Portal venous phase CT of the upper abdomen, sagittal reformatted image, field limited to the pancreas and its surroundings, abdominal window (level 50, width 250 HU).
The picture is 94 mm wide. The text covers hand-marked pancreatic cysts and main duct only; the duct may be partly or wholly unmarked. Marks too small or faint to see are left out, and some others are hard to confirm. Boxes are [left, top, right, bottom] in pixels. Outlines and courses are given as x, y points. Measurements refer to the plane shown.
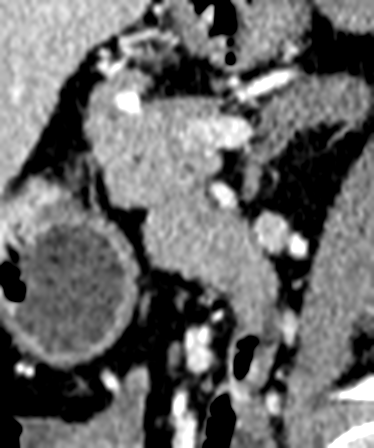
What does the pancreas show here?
There is a pancreatic cystic lesion, measuring about 3 mm on this plane. The main pancreatic duct is cut across, about 3 mm in caliber. Position of the cyst: (189, 167). Main duct: (137, 156).